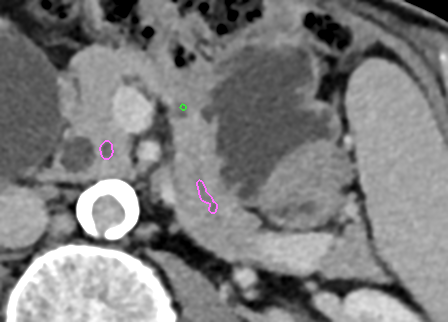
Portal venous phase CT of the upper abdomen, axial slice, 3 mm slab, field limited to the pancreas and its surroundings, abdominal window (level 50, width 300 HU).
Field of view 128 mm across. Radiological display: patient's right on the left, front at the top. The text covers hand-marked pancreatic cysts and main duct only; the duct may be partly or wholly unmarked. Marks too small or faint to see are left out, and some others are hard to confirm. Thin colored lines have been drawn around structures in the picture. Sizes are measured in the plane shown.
Description: The structure outlined in pink is the main pancreatic duct. The main duct is cut in two separate segments on this slice, about 3 mm in diameter.
IMPRESSION: Main duct up to about 3 mm wide where seen.